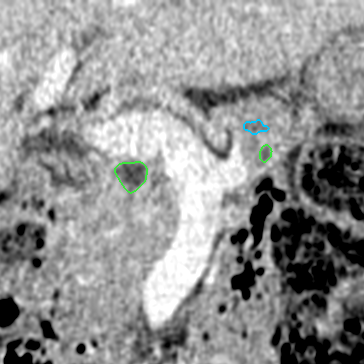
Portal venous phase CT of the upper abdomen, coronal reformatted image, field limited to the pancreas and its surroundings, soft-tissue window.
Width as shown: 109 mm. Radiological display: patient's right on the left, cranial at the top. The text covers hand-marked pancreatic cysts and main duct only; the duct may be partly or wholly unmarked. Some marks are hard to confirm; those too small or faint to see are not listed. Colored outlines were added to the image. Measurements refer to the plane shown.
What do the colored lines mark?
The green outlines mark pancreatic cysts. The structure outlined in blue is the main pancreatic duct. Two pancreatic cysts are seen on this plane. They are listed from left to right on the picture. The first measures about 9 mm. The second measures about 5 mm. The first measures about 5 HU. The distance from the second to the main pancreatic duct is about 5 mm. The main pancreatic duct runs in this plane for about 7 mm, about 2 mm in caliber.